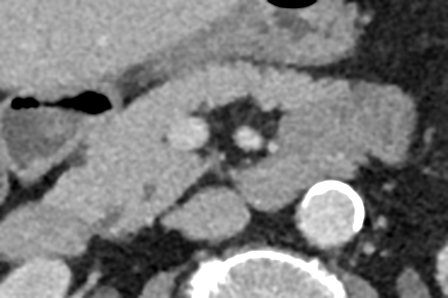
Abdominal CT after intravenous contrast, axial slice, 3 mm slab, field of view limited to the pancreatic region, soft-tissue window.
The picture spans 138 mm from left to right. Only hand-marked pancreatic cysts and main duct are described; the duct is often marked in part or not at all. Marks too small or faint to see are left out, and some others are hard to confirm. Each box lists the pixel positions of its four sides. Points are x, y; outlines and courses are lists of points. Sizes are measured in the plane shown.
Findings: No pancreatic cyst is seen on this slice. The main duct crosses this plane, about 2 mm in diameter. Main duct at (148, 189).
Conclusion: Main duct up to about 2 mm wide where seen.